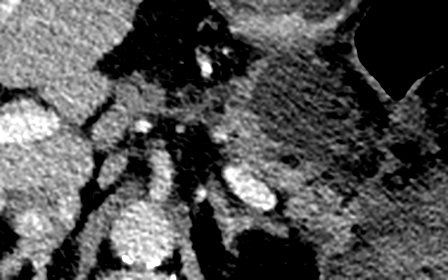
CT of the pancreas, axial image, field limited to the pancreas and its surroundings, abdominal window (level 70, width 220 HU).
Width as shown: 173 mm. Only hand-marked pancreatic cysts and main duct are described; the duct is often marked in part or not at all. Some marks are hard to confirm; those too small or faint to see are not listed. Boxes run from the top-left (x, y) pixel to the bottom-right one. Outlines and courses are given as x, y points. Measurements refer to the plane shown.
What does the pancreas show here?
This slice does not pass through a cyst. The main pancreatic duct is cut across, about 3 mm in caliber. Position of the main duct: (265, 156).